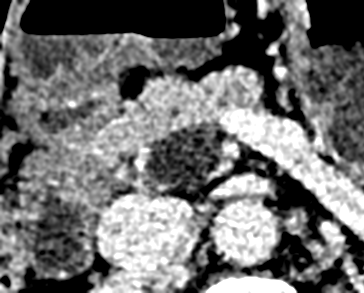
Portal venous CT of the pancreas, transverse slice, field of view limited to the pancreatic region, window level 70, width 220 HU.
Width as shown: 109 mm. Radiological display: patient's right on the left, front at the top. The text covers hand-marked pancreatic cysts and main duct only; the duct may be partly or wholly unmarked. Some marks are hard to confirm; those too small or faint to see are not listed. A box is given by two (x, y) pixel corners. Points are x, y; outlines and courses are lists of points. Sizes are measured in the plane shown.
Description: There is a pancreatic cyst, measuring about 25 by 17 mm on this slice. Its attenuation is about 5 HU. Cyst at (146, 122)-(220, 187).
Summary: Cyst in the pancreas.